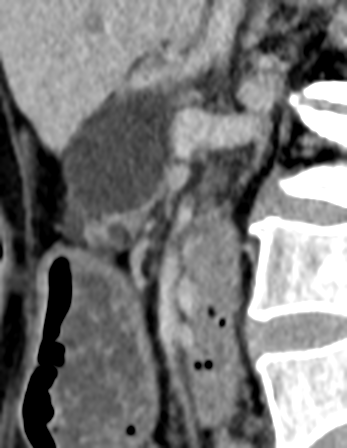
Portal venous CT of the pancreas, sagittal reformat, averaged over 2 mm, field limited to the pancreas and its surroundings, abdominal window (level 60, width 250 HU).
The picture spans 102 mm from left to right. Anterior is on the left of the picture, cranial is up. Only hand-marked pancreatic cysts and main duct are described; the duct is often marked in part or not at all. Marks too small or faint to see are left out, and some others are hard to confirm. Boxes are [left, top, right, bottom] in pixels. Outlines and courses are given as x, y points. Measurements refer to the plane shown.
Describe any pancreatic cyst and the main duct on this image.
A single pancreatic lesion appears as three separate cystic areas that join on other planes. They are listed from left to right, the upper first where one lies above another. The first measures about 8 by 6 mm. The second measures about 45 x 30 mm. The third measures about 6 by 5 mm. The attenuation of the second is about 10 HU; the surrounding tissue measures about 70 HU. Position of the first part: [60, 217, 84, 236]. Second part: [62, 89, 179, 219]. Position of the third part: [109, 225, 128, 241].